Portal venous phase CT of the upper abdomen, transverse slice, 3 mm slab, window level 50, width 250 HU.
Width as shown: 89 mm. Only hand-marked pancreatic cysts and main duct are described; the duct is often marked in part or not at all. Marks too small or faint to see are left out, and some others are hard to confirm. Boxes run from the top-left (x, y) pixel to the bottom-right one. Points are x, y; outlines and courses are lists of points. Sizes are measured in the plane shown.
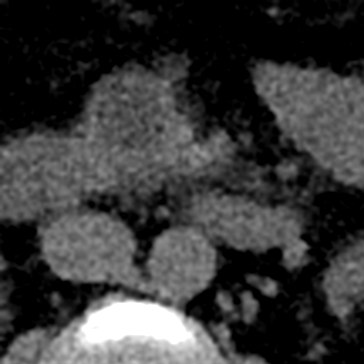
Findings: Pancreatic cystic lesion, about 1.9 x 1.6 cm in this plane. Its attenuation is about 5 HU. Outline of the cyst: 116,82 136,85 150,92 159,102 165,134 153,147 143,151 124,149 110,143 101,135 96,121 97,104 108,94 111,86.
Summary: Cystic lesion in the pancreas.